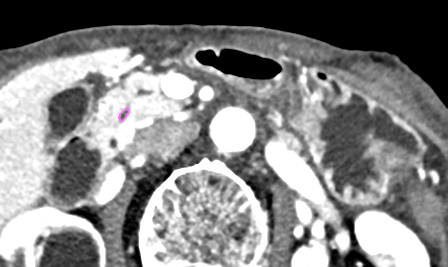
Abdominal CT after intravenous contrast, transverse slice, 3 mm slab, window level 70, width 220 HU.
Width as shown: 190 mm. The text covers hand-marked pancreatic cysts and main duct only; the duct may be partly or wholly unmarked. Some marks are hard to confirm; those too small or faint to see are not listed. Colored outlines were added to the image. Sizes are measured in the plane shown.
On this image: The pink outline marks the main pancreatic duct. The main duct crosses this plane, about 2 mm in caliber.
Conclusion: Main pancreatic duct up to about 2 mm in this view.